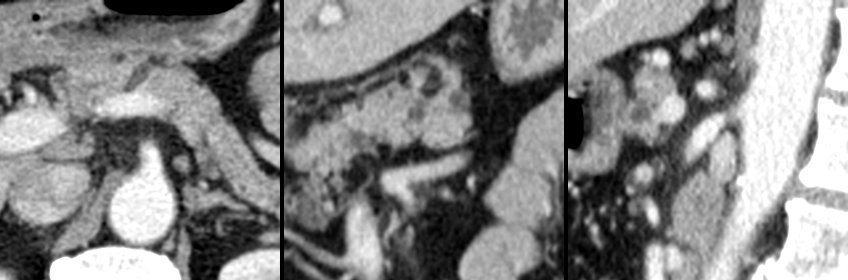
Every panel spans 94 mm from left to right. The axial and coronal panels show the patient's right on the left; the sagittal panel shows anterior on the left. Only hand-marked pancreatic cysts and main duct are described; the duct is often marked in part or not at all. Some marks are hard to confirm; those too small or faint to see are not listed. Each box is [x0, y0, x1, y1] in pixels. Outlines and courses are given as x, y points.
Contrast-enhanced CT of the pancreas, axial, coronal and sagittal images through one lesion, left to right, abdominal window (level 40, width 350 HU).
FINDINGS: Pancreatic cyst, seen in three planes. On these planes it measures about 6 mm transverse, 8 mm anteroposterior and 8 mm craniocaudal. The panels also cut two other cysts. The main pancreatic duct is visible on the axial panel, about 3 mm wide. Cyst on the axial panel: [132, 63, 149, 85]. Position of the cyst on the coronal panel: [408, 101, 425, 123]. Cyst on the sagittal panel: [631, 101, 650, 123].
IMPRESSION: 8 mm cyst in the pancreas.